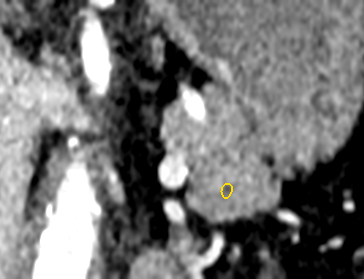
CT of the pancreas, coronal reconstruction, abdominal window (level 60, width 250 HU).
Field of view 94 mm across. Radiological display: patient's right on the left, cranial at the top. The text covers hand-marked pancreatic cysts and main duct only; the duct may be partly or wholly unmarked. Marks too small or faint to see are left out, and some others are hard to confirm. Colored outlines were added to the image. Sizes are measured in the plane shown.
- Outlines: The structure outlined in yellow is a cystic lesion of the pancreas.
- Cysts: There is a pancreatic cystic lesion, measuring about 3 mm on this plane.
- Impression: Pancreatic cystic lesion.